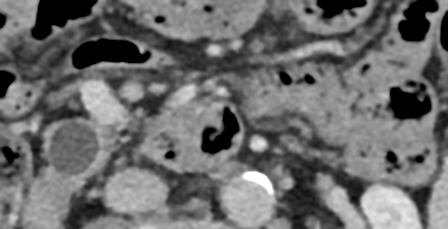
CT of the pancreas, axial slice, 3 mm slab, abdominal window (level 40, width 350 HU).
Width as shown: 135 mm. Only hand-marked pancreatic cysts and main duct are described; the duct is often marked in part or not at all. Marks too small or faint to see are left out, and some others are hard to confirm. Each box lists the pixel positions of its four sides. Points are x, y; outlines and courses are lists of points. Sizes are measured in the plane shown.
A cyst is seen in the pancreas; it measures about 17 x 15 mm here. It measures about 5 HU. Cyst: left=48, top=121, right=99, bottom=176.